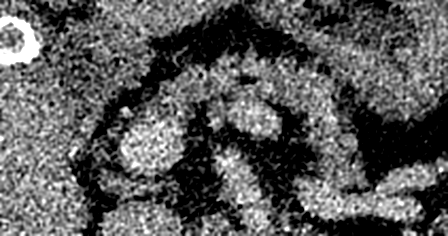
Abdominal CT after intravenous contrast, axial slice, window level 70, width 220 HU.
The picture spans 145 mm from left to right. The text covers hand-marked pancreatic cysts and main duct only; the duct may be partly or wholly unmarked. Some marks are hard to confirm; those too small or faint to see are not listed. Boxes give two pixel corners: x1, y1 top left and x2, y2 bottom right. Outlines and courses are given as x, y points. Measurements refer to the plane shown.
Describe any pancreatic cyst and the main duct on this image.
A cystic lesion is seen in the pancreas; it measures about 7 by 4 mm here. Cyst at x1=236 y1=73 x2=257 y2=84.